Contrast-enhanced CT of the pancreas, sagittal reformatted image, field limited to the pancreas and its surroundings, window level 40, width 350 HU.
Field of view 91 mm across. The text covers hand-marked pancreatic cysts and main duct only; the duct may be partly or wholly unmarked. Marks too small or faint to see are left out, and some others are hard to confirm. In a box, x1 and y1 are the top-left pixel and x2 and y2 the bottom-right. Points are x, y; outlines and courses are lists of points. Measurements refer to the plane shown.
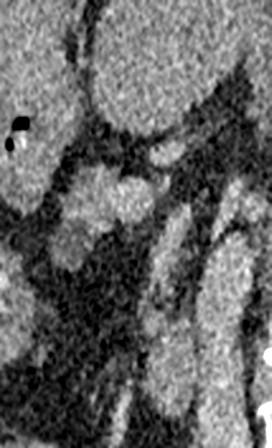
Pancreatic cyst, about 18 x 13 mm in this plane. It measures about 5 HU. Position of the cyst: x1=49 y1=218 x2=91 y2=268.